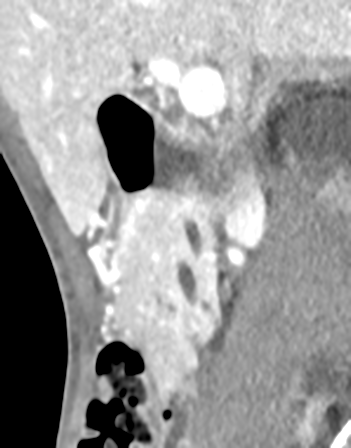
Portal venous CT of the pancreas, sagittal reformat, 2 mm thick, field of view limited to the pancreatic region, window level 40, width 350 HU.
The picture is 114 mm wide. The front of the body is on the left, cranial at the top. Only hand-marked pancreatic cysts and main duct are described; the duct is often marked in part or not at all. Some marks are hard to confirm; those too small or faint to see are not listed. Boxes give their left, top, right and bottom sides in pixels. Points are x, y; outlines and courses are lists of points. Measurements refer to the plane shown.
Findings: No pancreatic cyst is seen on this plane. The main duct crosses this plane, about 5 mm in diameter. Position of the main duct: (185, 274).
Conclusion: Main duct up to about 5 mm wide where seen.